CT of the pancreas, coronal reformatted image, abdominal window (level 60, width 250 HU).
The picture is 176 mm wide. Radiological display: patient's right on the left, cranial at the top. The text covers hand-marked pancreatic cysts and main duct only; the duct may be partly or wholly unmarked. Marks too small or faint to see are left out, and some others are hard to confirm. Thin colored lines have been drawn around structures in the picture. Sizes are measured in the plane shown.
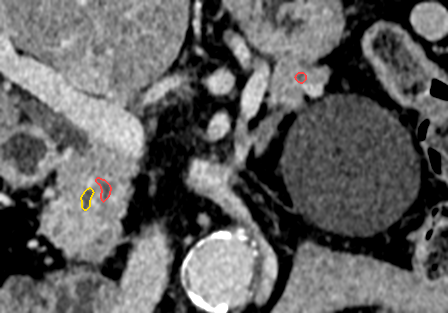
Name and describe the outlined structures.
The structure outlined in yellow is a cystic lesion of the pancreas. The red outline marks the main pancreatic duct. A cyst is seen in the pancreas; it measures about 8 x 3 mm here. The distance from it to the main pancreatic duct is about 4 mm. The main pancreatic duct meets this plane in two places, about 2 mm in diameter.